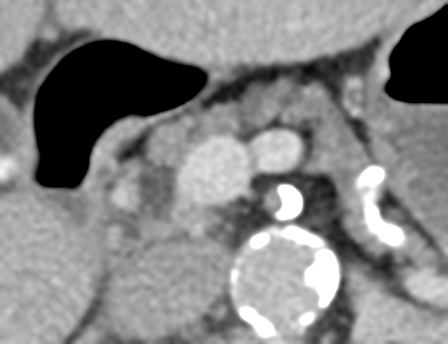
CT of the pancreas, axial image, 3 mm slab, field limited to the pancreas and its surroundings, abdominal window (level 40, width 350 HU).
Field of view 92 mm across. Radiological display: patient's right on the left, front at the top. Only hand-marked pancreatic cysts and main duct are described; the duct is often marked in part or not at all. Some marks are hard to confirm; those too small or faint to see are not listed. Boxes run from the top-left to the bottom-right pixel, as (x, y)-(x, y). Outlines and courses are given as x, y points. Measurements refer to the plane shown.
On this image: The main pancreatic duct is cut across, about 3 mm in diameter. Main duct: (196, 129).
Impression: Main pancreatic duct up to about 3 mm in this view.